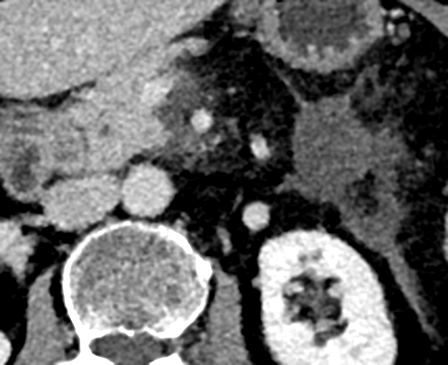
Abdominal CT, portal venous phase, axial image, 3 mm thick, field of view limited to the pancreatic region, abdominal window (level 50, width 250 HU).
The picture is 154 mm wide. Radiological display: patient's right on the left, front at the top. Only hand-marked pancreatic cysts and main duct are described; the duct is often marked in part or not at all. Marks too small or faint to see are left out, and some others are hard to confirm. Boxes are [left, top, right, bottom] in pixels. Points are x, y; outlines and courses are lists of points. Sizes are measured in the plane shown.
FINDINGS: This slice does not pass through a cyst. The main duct crosses this plane, about 3 mm in diameter. Main duct at (105, 129).
Impression: Main duct up to about 3 mm wide where seen.